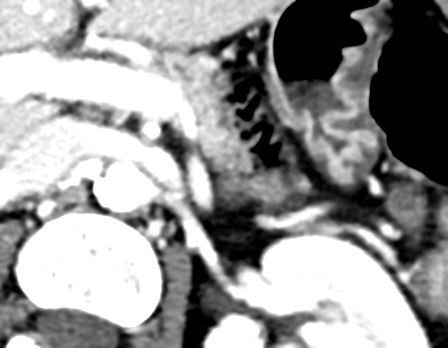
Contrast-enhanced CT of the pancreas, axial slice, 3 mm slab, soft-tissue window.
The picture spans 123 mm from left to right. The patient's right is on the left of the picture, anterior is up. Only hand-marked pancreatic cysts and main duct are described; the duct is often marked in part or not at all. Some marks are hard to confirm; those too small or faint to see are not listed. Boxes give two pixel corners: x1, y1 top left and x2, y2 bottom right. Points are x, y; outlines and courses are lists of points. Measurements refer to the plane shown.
On this image: This slice does not pass through a cyst. The main duct crosses this plane, about 2 mm in caliber. Position of the main duct: (177, 67).
Summary: Main pancreatic duct up to about 2 mm in this view.